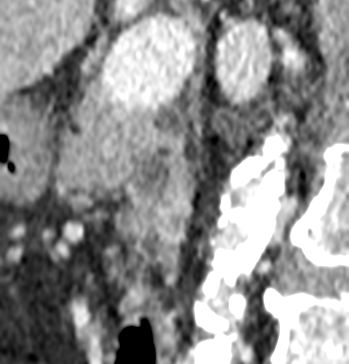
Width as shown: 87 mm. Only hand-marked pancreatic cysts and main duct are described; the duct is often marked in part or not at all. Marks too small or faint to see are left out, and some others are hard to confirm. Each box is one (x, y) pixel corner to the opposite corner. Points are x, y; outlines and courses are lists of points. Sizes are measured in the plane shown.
Abdominal CT, portal venous phase, sagittal reconstruction, 2 mm slab, field of view limited to the pancreatic region, soft-tissue window.
FINDINGS: A single pancreatic lesion appears as two separate cystic areas that join on other planes. From left to right on the picture: The first is about 14 x 9 mm. The second measures about 4 mm. Outline of the first part: 161,145 166,145 170,149 167,161 172,171 166,196 161,200 156,200 148,192 141,192 137,189 137,170 140,161 152,159 155,156 157,147. Position of the second part: (196, 169).
Summary: Pancreatic cyst.